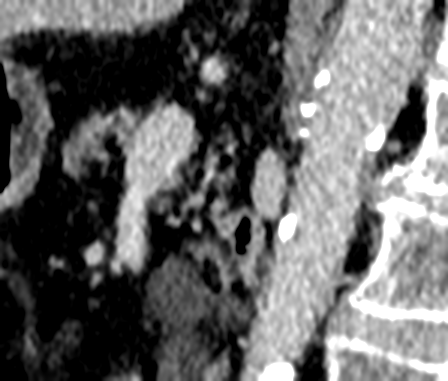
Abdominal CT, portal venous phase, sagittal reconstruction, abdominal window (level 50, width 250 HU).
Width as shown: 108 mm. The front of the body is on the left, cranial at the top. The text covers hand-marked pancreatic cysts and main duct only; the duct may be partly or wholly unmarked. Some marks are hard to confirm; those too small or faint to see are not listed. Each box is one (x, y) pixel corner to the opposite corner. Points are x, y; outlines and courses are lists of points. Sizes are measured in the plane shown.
Findings: This plane shows a cystic lesion in the pancreas, about 30 x 20 mm. It is cut off by the edge of the picture. Its attenuation is about 0 HU. Outline of the cyst: 163,261 186,261 194,278 205,286 208,296 236,298 240,303 237,309 214,311 203,325 199,338 206,348 206,362 198,380 157,380 158,374 163,368 159,349 164,335 164,327 156,309 153,285 159,276 160,263.
Summary: Cystic lesion in the pancreas.